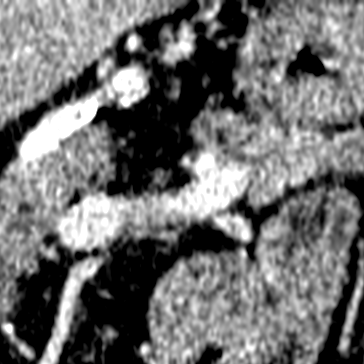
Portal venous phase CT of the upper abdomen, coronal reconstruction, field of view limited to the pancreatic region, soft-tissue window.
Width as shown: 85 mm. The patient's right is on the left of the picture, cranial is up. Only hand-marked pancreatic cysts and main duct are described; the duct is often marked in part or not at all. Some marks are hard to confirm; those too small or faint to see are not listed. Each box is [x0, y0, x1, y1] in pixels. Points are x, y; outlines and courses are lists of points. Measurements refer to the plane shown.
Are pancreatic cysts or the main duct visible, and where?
A cyst is seen in the pancreas; it measures about 4 mm here. The main pancreatic duct is cut across, about 2 mm wide. Cyst at (220, 138). Main duct: (23, 205).